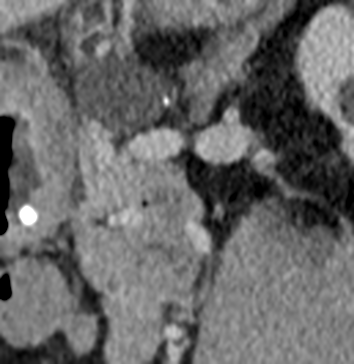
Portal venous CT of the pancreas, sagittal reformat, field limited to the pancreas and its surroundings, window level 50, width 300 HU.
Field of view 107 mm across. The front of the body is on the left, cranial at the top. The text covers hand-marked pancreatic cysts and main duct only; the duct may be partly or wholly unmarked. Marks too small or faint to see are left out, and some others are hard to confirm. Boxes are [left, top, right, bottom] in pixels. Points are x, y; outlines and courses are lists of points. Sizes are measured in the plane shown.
A cyst is seen in the pancreas; it measures about 2.9 x 2.3 cm here. It measures about 5 HU. The main pancreatic duct is cut across, about 2 mm in caliber. Outline of the cyst: 111,59 134,59 142,65 159,73 169,87 168,91 159,101 159,114 151,116 132,128 122,129 114,134 103,128 95,119 89,118 79,110 79,103 74,88 78,74 91,60. Position of the main duct: (95, 170).